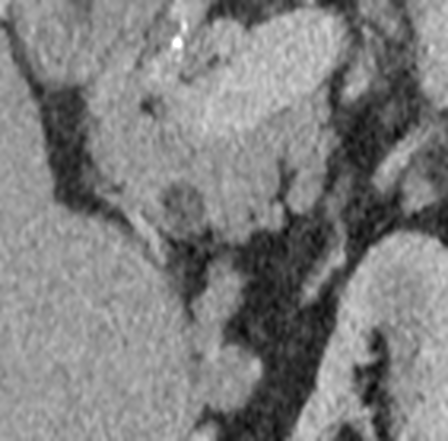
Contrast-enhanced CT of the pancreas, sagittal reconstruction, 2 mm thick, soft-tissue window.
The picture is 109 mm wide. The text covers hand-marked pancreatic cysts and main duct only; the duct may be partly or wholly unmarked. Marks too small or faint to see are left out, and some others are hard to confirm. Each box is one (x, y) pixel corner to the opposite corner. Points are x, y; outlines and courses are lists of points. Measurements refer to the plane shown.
- Cysts: This plane shows a cyst in the pancreas, about 12 by 10 mm.
- Measurements: Its attenuation is about 10 HU; the surrounding tissue measures about 70 HU.
- Position: The edge of the cyst runs through 178,179 187,181 199,190 205,208 200,220 183,229 177,227 175,220 166,212 162,203 167,186 170,182.
- Impression: Pancreatic cyst.